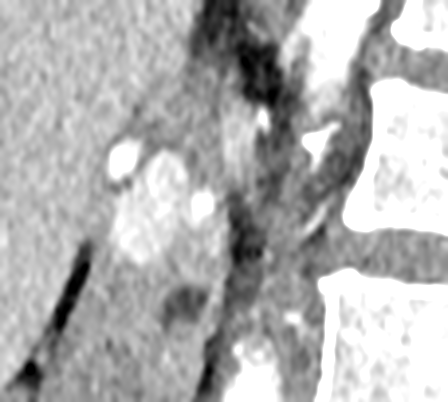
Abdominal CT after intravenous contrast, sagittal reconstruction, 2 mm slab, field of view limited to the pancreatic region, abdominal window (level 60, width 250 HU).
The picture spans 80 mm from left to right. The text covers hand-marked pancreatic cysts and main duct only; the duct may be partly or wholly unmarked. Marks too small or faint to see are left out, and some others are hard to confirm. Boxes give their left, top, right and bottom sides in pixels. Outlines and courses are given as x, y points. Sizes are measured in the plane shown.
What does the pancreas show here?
There is a pancreatic cyst, measuring about 10 by 7 mm on this plane. It measures about 20 HU, against about 100 HU in the tissue around it. The edge of the cyst runs through (179, 283) (204, 286) (208, 297) (206, 310) (194, 323) (177, 323) (165, 328) (159, 315) (168, 293).